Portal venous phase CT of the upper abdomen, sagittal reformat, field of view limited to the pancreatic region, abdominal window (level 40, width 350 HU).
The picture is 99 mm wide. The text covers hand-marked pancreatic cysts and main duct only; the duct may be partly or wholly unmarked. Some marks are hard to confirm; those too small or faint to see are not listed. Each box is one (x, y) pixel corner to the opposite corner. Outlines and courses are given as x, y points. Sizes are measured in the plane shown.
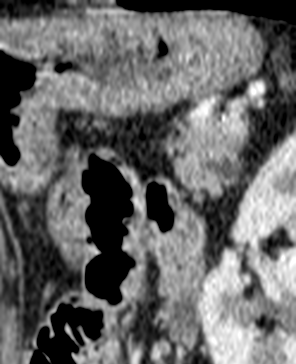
There is a pancreatic cyst, measuring about 12 x 9 mm on this plane. Its attenuation is about 0 HU. Cyst: (203, 156) to (237, 181).